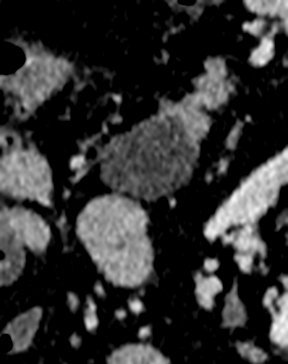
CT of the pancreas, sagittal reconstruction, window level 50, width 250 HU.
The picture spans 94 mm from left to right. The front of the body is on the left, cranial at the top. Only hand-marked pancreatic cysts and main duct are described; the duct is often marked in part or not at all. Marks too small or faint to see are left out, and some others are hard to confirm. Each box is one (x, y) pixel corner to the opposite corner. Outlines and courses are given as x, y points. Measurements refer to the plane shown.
- Cysts: This plane shows a cyst in the pancreas, about 33 by 24 mm.
- Measurements: Its attenuation is about -5 HU.
- Position: Outline of the cyst: 170,115 175,116 185,127 188,138 192,143 195,168 188,178 188,185 153,202 147,202 140,197 133,197 125,191 108,186 100,176 98,166 100,154 119,146 127,133 143,128 151,122 159,121.
- Impression: 33 mm cyst in the pancreas.